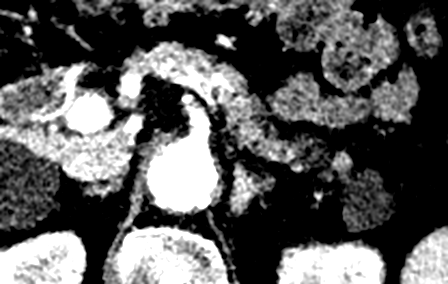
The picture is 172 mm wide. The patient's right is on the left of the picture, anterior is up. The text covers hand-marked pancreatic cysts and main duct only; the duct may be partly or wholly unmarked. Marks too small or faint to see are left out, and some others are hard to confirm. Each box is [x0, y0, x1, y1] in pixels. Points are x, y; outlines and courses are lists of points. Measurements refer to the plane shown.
Abdominal CT after intravenous contrast, axial slice, 3 mm slab, soft-tissue window.
{"cysts": "This slice shows two cysts in the pancreas. From left to right on the picture: The first is about 17 by 13 mm. The second measures about 2.2 x 1.6 cm.", "measurements": "The first measures about 5 HU. The second measures about 5 HU.", "position": "The edge of the first cyst runs through 301,131 314,132 319,137 323,138 327,143 329,149 327,160 324,164 315,169 304,167 297,160 296,150 291,142 293,135. Outline of the second cyst: 351,176 364,176 374,182 380,190 379,199 388,207 390,211 385,219 375,225 363,227 358,225 355,220 348,215 342,199 344,196 345,182.", "impression": "Two pancreatic cysts in this view."}